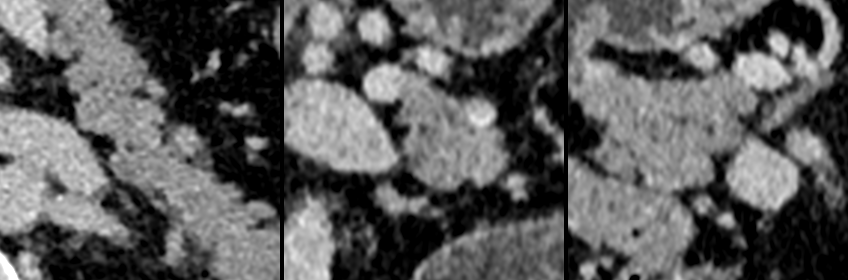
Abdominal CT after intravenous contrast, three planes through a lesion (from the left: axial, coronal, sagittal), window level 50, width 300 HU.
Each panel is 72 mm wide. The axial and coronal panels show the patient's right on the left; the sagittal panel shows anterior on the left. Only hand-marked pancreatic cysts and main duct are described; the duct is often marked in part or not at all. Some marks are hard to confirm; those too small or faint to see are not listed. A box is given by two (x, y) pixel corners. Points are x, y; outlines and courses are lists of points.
{"lesion": "Pancreatic cystic lesion, seen in three planes. Here it spans about 3 mm from side to side, 3 mm from front to back and 4 mm from top to bottom.", "position": "Cyst on the axial panel at (129, 147). Position of the cyst on the coronal panel: (422, 129). Cyst on the sagittal panel at (709, 129).", "impression": "Pancreatic cystic lesion, up to 4 mm."}